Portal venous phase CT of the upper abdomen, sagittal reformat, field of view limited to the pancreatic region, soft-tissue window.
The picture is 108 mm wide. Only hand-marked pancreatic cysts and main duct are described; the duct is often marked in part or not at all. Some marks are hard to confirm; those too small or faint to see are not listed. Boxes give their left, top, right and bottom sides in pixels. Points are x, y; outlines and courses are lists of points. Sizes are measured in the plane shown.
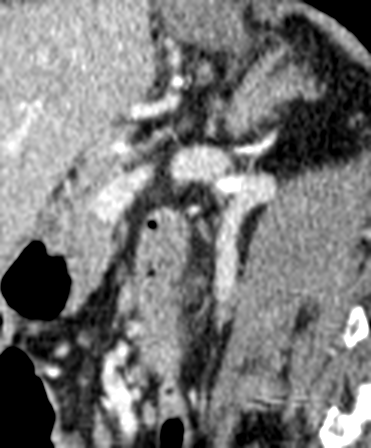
Findings: This plane does not pass through a cyst. The main duct crosses this plane, about 2 mm in caliber. Main duct: (86, 192).
IMPRESSION: Main duct up to about 2 mm wide where seen.